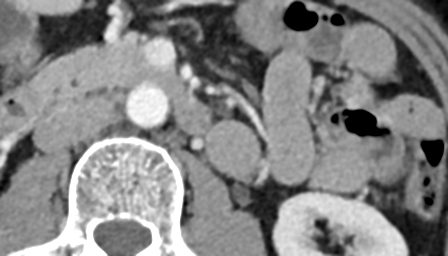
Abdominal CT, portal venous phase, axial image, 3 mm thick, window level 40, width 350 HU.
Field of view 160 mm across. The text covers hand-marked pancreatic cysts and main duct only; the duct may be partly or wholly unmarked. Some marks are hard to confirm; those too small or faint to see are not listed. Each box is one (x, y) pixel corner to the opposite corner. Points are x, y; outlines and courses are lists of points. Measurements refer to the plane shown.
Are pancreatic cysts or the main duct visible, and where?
This slice does not pass through a cyst. The main duct crosses this plane, about 3 mm wide. Main duct: (74, 83).